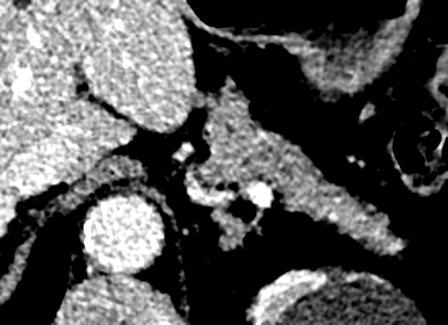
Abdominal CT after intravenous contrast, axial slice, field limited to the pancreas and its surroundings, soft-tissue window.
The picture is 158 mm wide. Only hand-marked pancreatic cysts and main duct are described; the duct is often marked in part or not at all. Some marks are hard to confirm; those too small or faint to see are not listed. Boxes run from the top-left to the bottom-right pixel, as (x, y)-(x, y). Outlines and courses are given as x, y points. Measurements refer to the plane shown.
{"main duct": "The main pancreatic duct is cut across, about 3 mm in diameter.", "position": "Main duct at (228, 126).", "impression": "Main duct up to about 3 mm wide where seen."}